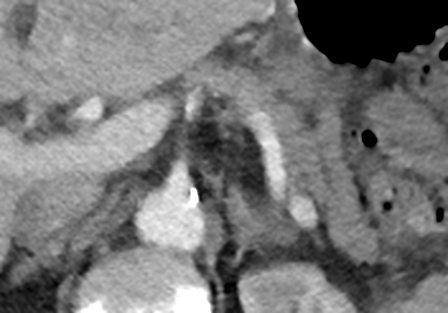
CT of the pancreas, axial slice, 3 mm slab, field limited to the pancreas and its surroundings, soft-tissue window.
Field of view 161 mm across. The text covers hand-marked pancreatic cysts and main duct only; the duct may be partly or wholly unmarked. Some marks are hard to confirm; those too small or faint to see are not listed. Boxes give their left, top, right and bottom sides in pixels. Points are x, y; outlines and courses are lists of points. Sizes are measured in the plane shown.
The main duct is cut in two separate segments on this slice, about 3 mm wide. The first duct segment runs through (319, 147) (325, 171). Position of the second duct segment: (328, 182).